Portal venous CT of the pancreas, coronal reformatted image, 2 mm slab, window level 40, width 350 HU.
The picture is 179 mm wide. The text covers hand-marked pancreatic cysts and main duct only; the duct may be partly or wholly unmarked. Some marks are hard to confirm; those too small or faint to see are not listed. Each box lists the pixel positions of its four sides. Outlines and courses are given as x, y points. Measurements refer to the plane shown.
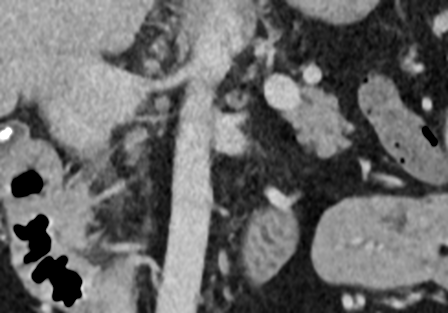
On this image: The main duct crosses this plane, about 4 mm wide. Main duct: (327, 130).
Conclusion: Main pancreatic duct up to about 4 mm in this view.